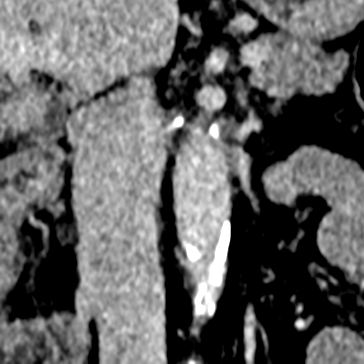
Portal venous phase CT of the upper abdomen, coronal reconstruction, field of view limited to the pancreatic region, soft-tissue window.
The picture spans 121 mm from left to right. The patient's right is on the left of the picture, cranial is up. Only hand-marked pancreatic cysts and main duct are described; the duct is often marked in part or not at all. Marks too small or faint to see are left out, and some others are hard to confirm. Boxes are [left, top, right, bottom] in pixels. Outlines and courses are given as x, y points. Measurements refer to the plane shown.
Pancreatic cystic lesion, about 6 by 5 mm in this plane. Cyst: [56, 231, 73, 245].